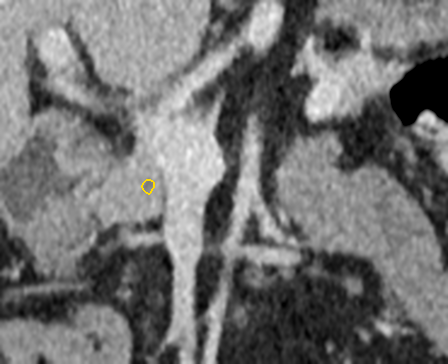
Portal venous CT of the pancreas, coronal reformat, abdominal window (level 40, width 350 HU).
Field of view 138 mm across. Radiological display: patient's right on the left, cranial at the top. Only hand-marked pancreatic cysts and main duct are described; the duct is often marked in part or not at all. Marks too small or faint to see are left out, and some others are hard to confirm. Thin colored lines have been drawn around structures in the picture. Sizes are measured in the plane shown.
{"outlines": "The structure outlined in yellow is the main pancreatic duct.", "cysts": "This plane does not pass through a cyst.", "main duct": "The main pancreatic duct is cut across, about 3 mm wide.", "impression": "Main pancreatic duct up to about 3 mm in this view."}